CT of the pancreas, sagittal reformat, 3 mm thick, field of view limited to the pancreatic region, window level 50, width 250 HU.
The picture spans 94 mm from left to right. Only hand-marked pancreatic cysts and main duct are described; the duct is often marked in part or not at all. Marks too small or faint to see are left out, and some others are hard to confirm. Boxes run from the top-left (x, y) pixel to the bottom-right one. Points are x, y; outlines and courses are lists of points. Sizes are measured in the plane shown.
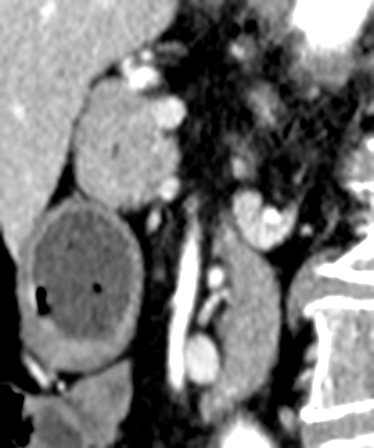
No pancreatic cyst is seen on this plane. The main pancreatic duct is cut across, about 3 mm in caliber. Main duct: (116, 149).